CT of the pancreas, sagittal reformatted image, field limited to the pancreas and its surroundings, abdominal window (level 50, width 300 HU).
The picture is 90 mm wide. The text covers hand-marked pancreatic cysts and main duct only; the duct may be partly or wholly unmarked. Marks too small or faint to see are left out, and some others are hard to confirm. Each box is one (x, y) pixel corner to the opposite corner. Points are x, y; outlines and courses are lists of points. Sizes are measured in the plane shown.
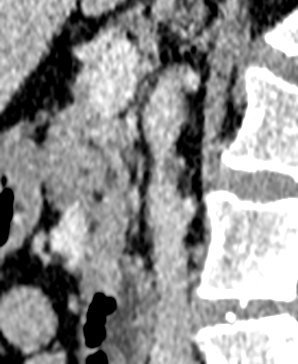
A cyst is seen in the pancreas; it measures about 7 by 5 mm here. It lies about 4 mm from the main duct. The main pancreatic duct meets this plane in two places, about 4 mm in caliber. Cyst at (122, 148) to (143, 167). First duct segment: (93, 145). Position of the second duct segment: (111, 175).